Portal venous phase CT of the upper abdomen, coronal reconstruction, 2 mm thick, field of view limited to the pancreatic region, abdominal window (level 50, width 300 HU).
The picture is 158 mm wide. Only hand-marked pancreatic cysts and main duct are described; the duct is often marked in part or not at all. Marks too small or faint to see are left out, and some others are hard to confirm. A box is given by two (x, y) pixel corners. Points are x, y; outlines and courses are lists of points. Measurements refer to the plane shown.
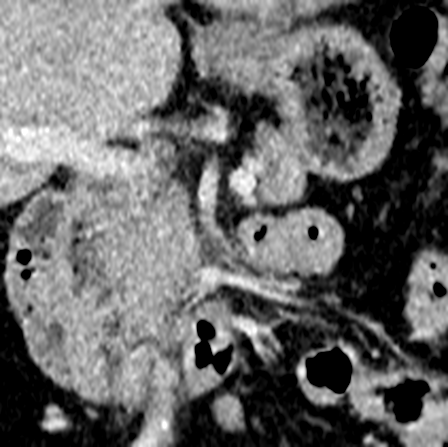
This plane shows a cyst in the pancreas, about 5 mm. Position of the cyst: (272, 165).